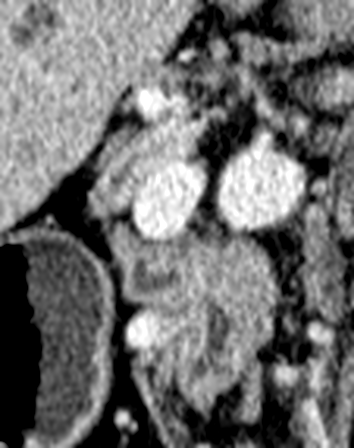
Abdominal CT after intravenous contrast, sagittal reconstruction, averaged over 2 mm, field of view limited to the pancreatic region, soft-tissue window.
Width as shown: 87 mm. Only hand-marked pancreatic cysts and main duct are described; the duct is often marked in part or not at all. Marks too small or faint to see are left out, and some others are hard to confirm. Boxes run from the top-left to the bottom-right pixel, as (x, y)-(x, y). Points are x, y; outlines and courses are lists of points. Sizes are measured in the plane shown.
No pancreatic cyst is seen on this plane. The main pancreatic duct runs in this plane for about 9 mm, about 3 mm in caliber. Course of the main duct: (117, 180) (132, 161).